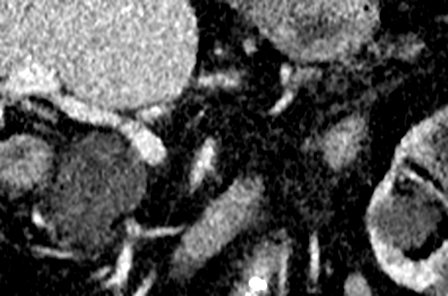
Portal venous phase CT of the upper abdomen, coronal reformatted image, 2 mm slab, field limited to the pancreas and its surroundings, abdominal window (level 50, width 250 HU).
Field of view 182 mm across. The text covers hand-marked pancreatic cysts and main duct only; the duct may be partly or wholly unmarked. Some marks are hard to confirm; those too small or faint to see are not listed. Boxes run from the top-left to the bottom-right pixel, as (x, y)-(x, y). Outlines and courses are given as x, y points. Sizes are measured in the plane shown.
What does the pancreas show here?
This plane shows a cystic lesion in the pancreas, about 4.6 x 4.0 cm. It measures about 5 HU. Outline of the cyst: (97, 138) (115, 140) (135, 153) (139, 160) (144, 161) (146, 164) (142, 174) (145, 185) (140, 194) (139, 205) (120, 213) (110, 224) (110, 240) (91, 246) (82, 239) (71, 237) (50, 220) (53, 215) (52, 204) (57, 195) (53, 185) (65, 176) (53, 165) (55, 158) (71, 150) (75, 144).